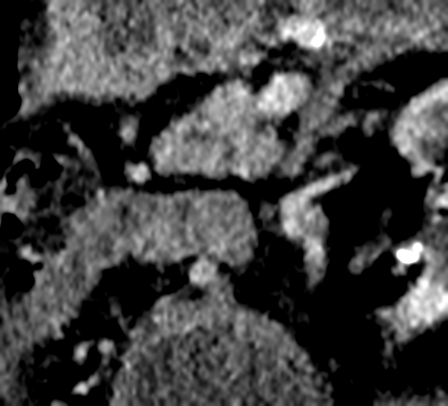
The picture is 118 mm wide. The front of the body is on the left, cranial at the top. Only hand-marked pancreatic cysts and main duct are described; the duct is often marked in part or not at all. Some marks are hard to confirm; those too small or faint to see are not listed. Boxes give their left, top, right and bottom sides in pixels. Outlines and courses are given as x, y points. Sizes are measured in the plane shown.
Abdominal CT, portal venous phase, sagittal reconstruction, 2 mm thick, field of view limited to the pancreatic region, window level 70, width 220 HU.
On this image: No pancreatic cyst is seen on this plane. The main pancreatic duct meets this plane in two places, about 4 mm wide. Position of the first duct segment: (206, 140). Second duct segment: (229, 153).
Conclusion: Main pancreatic duct up to about 4 mm in this view.